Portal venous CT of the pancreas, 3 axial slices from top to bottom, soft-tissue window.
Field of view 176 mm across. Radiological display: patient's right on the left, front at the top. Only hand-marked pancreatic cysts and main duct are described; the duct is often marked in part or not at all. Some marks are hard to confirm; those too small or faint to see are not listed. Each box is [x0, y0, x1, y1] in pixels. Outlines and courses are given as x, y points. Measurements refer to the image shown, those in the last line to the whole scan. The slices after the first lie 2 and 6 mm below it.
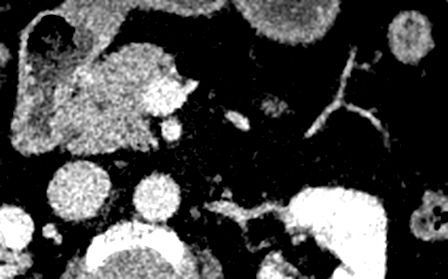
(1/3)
Pancreatic cystic lesion, about 4 mm in this plane. Cyst: (99, 105).
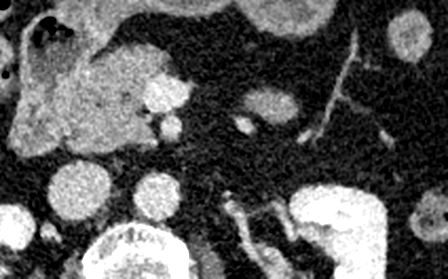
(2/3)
There is a pancreatic cystic lesion, measuring about 6 x 4 mm on this slice. Cyst: [120, 92, 130, 103].
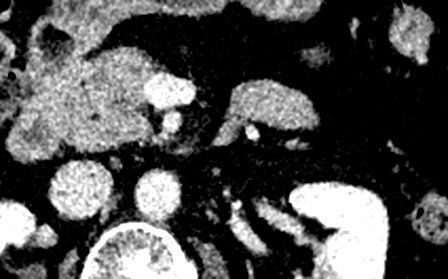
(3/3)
A cystic lesion is seen in the pancreas; it measures about 4 mm here. Cyst: (94, 117).
Impression: Three pancreatic cysts; the largest measures up to 7 mm.